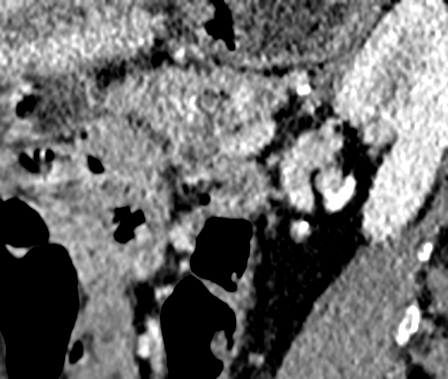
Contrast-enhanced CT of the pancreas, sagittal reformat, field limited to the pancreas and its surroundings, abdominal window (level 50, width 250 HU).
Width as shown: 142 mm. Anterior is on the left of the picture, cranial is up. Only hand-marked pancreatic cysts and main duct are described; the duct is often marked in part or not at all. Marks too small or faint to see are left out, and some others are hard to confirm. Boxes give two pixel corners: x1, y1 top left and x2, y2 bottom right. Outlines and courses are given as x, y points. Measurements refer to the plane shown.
Findings: No pancreatic cyst is seen on this plane. The main duct crosses this plane, about 4 mm wide. Main duct at (154, 93).
Summary: Main pancreatic duct up to about 4 mm in this view.